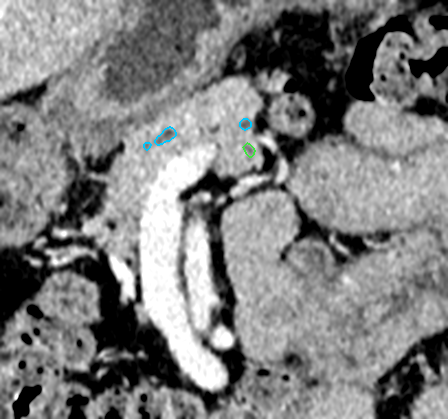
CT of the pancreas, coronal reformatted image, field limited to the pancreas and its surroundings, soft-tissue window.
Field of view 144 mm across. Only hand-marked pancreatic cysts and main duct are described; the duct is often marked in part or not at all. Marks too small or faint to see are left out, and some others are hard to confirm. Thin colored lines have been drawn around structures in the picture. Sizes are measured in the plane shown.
The structure outlined in green is a cystic lesion of the pancreas. The structure outlined in blue is the main pancreatic duct. There is a pancreatic cyst, measuring about 4 mm on this plane. It lies about 5 mm from the main duct. The main pancreatic duct meets this plane in two places, about 3 mm wide.